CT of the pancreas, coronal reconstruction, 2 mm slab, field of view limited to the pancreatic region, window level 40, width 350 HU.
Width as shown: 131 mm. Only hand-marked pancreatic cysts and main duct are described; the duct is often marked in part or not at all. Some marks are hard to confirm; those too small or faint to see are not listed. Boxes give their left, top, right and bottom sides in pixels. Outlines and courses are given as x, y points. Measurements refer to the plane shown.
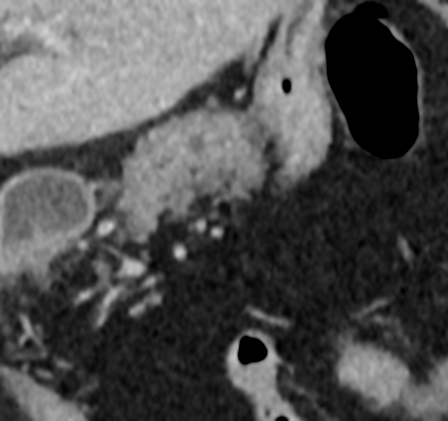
- Cysts: There is a pancreatic cyst, measuring about 5 mm on this plane.
- Measurements: It lies about 7 mm from the main duct.
- Main duct: The main duct crosses this plane, about 2 mm in caliber.
- Position: Cyst at (196, 141). Position of the main duct: (164, 161).
- Impression: 5 mm cyst in the pancreas. Main duct up to about 2 mm wide where seen.